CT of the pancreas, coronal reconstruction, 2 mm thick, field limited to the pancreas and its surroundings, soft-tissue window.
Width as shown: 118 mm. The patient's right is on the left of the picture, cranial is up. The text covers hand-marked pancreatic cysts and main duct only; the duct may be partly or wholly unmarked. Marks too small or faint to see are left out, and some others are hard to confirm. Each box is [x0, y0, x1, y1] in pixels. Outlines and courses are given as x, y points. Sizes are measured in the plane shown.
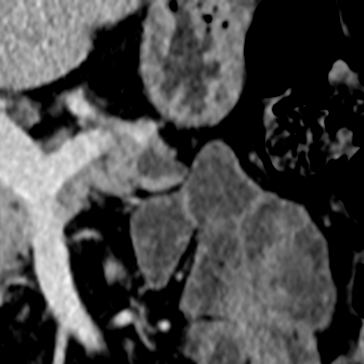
There is a pancreatic cyst, measuring about 10 mm on this plane. Its attenuation is about 15 HU. The main duct is cut in two separate segments on this plane, about 2 mm in diameter. Outline of the cyst: 149,148 152,148 156,154 168,164 165,171 157,177 143,175 137,168 137,162 140,156. Position of the first duct segment: (14, 205). Second duct segment at (130, 161).